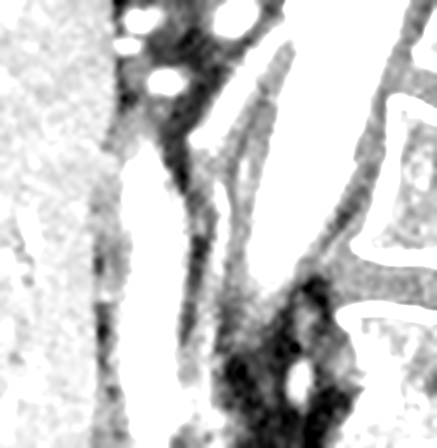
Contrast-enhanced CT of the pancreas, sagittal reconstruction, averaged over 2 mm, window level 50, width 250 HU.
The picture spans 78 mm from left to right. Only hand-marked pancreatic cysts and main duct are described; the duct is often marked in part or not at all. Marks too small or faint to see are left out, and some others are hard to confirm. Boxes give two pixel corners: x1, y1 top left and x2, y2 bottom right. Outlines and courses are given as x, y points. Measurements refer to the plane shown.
- Cysts: This plane does not pass through a cyst.
- Main duct: The main duct crosses this plane, about 3 mm in diameter.
- Position: Position of the main duct: (115, 246).
- Impression: Main duct up to about 3 mm wide where seen.